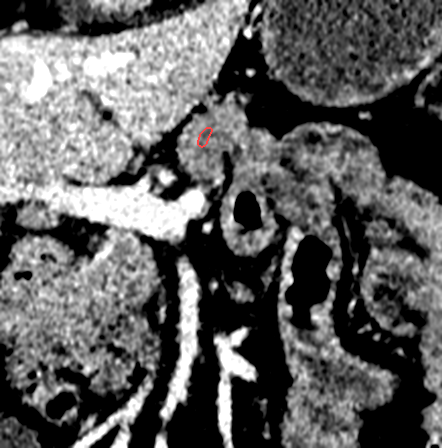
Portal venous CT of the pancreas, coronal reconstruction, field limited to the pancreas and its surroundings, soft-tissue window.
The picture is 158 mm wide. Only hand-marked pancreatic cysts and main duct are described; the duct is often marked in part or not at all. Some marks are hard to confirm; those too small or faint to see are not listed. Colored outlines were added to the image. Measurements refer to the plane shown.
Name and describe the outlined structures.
The red outline marks the main pancreatic duct. No pancreatic cyst is seen on this plane. The main duct crosses this plane, about 3 mm wide.